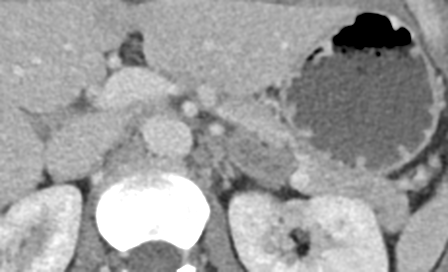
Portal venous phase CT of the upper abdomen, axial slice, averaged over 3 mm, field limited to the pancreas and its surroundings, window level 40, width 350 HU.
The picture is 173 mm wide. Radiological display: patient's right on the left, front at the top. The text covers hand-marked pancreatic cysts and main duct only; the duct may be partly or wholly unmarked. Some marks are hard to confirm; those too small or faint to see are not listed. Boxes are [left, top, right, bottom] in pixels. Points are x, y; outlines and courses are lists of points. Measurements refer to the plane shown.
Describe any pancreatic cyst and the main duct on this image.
No pancreatic cyst is seen on this slice. The main duct crosses this plane, about 14 mm wide. Main duct at (271, 167).